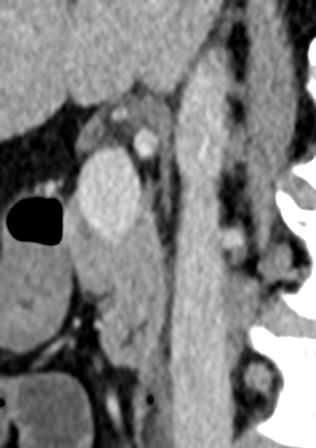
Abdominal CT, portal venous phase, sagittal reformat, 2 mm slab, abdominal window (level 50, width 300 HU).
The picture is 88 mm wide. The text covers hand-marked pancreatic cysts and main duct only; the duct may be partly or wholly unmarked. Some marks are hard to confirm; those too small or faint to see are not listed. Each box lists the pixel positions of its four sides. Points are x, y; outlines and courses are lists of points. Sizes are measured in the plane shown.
FINDINGS: This plane does not pass through a cyst. The main pancreatic duct is cut across, about 3 mm in diameter. Main duct: (86, 233).
Summary: Main pancreatic duct up to about 3 mm in this view.